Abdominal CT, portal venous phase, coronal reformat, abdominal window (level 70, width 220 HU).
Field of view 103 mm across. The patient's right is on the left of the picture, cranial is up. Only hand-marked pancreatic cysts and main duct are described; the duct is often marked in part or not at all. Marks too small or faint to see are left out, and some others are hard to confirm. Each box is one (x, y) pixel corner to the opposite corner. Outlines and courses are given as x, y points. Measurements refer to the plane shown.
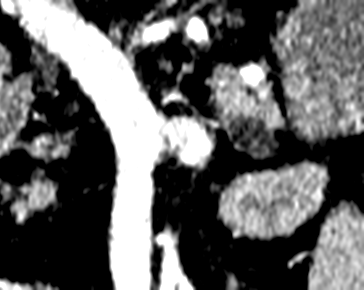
FINDINGS: There is a pancreatic cystic lesion, measuring about 16 by 10 mm on this plane. It measures about 5 HU. The edge of the cyst runs through 238,115 260,120 276,142 276,150 271,154 238,150 229,138 228,127 229,119.
Conclusion: Pancreatic cystic lesion.